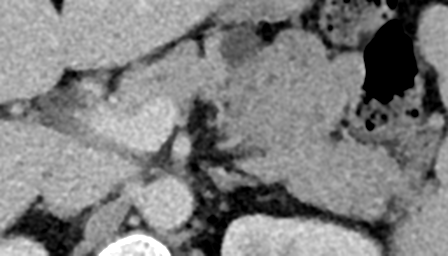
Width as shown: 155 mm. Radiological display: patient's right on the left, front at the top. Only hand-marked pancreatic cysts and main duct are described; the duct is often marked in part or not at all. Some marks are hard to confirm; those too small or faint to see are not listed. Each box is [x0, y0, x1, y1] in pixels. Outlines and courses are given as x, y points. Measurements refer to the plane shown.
CT of the pancreas, axial slice, 3 mm thick, window level 50, width 300 HU.
There is a pancreatic cyst, measuring about 15 x 13 mm on this slice. It measures about 5 HU, against about 55 HU in the tissue around it. The main pancreatic duct is cut across, about 2 mm in diameter. The edge of the cyst runs through 237,27 250,28 258,36 259,43 255,55 245,59 233,67 229,64 226,57 221,53 220,47 224,38. Position of the main duct: (159, 77).